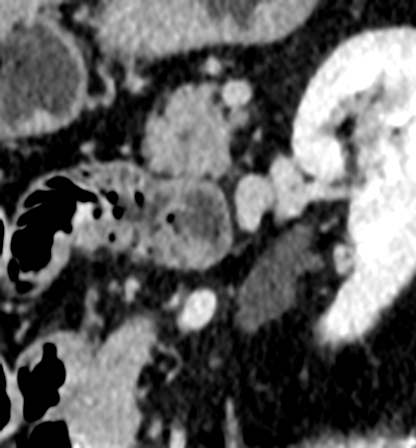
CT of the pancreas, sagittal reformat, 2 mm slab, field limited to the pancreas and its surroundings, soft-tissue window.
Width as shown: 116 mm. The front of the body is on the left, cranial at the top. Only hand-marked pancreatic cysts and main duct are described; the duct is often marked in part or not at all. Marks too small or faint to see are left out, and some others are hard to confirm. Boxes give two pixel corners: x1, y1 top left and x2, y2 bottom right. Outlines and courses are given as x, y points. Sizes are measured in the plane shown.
No pancreatic cyst is seen on this plane. The main pancreatic duct is cut across, about 3 mm in caliber. Main duct at (183, 136).